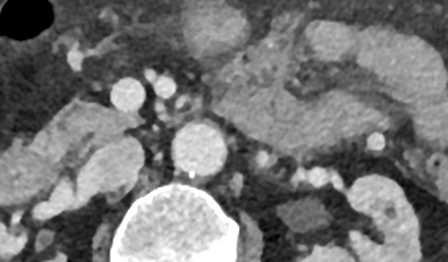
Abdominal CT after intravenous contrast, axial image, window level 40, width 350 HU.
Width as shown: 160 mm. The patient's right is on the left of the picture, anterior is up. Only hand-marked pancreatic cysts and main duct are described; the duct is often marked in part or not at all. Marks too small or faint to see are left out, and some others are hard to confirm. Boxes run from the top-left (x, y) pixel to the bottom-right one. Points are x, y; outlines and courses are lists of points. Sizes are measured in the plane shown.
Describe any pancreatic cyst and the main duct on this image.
The main pancreatic duct is cut across, about 4 mm in diameter. Position of the main duct: (88, 136).